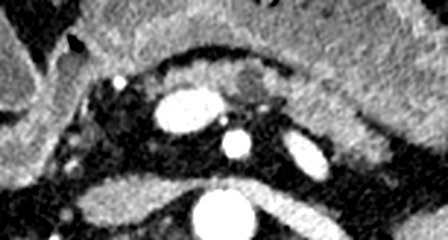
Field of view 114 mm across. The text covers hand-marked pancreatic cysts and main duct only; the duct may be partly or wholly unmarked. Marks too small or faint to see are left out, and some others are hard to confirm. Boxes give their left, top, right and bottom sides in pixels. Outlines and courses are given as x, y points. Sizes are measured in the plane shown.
Abdominal CT after intravenous contrast, axial slice, window level 50, width 300 HU.
Findings: There is a pancreatic cyst, measuring about 11 by 8 mm on this slice. Cyst at left=235, top=66, right=271, bottom=102.
Conclusion: Pancreatic cyst.